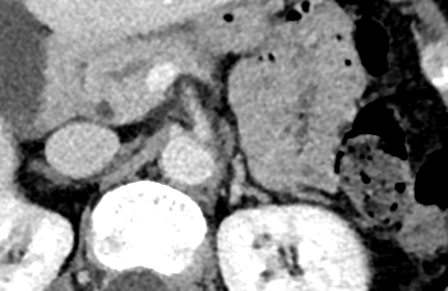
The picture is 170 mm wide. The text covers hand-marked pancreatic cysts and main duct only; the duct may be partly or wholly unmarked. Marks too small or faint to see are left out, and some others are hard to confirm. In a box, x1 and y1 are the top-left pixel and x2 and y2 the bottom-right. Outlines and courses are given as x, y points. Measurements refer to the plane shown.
Contrast-enhanced CT of the pancreas, transverse slice, 3 mm slab, soft-tissue window.
This slice does not pass through a cyst. A 15 mm stretch of the main pancreatic duct lies in the plane, about 4 mm in caliber. The main duct runs through 115,75 142,63.